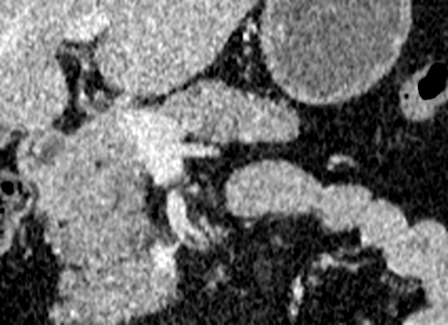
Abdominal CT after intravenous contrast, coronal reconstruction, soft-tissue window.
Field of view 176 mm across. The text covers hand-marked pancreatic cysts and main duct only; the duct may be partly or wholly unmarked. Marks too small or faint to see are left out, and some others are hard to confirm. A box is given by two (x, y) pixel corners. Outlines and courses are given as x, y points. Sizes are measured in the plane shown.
FINDINGS: This plane shows a cyst in the pancreas, about 3 mm. Cyst: (98, 163).
Impression: Cyst in the pancreas.